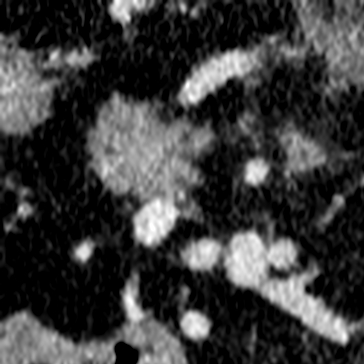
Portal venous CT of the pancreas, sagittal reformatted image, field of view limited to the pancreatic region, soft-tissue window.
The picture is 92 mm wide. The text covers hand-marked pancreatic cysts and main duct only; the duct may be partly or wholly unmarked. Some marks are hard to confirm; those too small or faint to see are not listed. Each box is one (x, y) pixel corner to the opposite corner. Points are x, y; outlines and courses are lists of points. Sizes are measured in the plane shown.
{"cysts": "This plane shows a cystic lesion in the pancreas, about 3 mm.", "position": "Cyst: (108, 150).", "impression": "3 mm cystic lesion in the pancreas."}